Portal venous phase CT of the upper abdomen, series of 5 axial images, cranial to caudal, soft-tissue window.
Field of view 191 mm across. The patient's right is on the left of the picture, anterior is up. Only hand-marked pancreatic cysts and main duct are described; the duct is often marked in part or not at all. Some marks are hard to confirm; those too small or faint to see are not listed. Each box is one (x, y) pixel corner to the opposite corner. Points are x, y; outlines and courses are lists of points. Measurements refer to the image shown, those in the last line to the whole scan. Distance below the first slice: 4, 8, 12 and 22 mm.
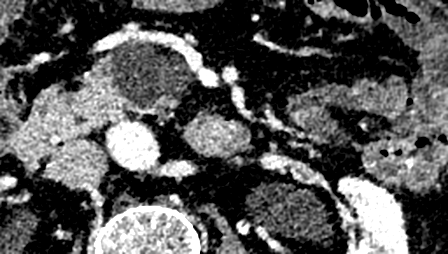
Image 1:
A cyst is seen in the pancreas; it measures about 3.9 x 2.8 cm here. The main pancreatic duct is cut across, about 4 mm in diameter. Cyst at (110, 40) to (196, 107). Main duct at (79, 120).
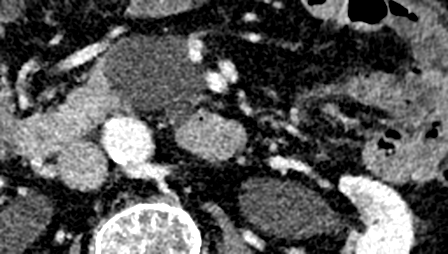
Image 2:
There is a pancreatic cyst, measuring about 46 by 35 mm on this slice. Cyst at (103, 34) to (205, 122).
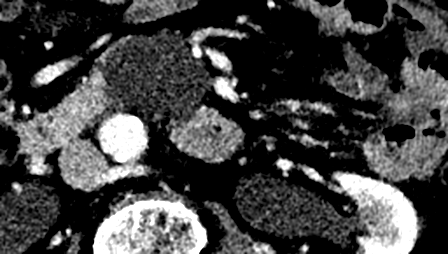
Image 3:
Pancreatic cyst, about 48 by 40 mm in this plane. Cyst at (100, 30) to (211, 121).
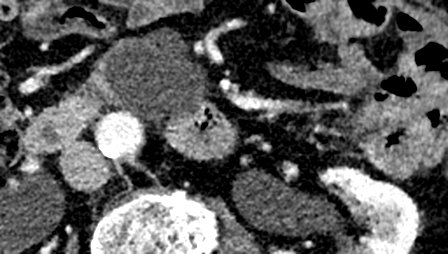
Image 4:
Pancreatic cyst, about 46 by 42 mm in this plane. Cyst: (102, 27) to (207, 125).
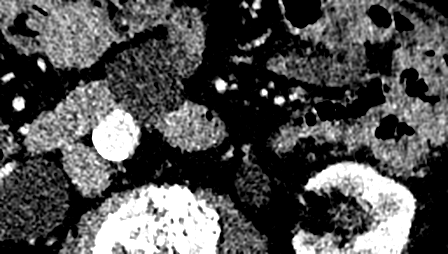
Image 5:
There is a pancreatic cyst, measuring about 38 by 35 mm on this slice. It measures about 5 HU. Cyst at (104, 38) to (186, 125).
Summary: One cyst in the pancreas, 50 mm.